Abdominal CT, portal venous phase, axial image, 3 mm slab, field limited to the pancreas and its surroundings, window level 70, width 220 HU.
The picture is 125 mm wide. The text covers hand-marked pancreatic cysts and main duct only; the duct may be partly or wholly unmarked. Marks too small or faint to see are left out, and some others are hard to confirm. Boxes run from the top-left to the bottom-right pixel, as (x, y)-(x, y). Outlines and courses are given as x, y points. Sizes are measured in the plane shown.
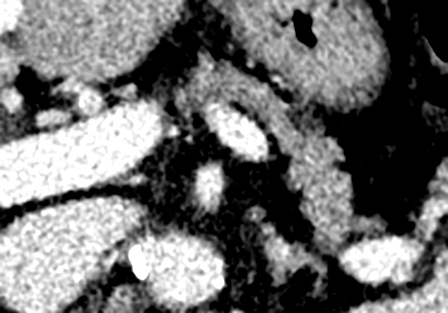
FINDINGS: Pancreatic cyst, about 8 by 6 mm in this plane. The edge of the cyst runs through (292, 108) (298, 108) (303, 111) (311, 122) (312, 127) (305, 132) (292, 129) (286, 116) (287, 111).
Summary: Pancreatic cyst.